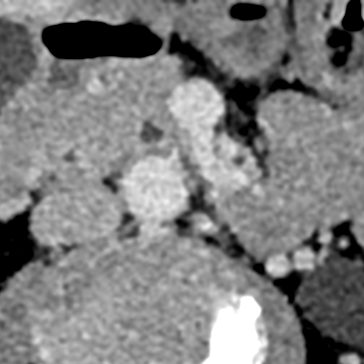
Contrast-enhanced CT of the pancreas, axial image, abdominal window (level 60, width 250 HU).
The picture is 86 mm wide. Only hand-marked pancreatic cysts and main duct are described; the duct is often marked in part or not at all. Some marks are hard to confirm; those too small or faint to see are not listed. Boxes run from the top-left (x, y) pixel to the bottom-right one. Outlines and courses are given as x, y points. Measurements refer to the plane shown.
Description: A cystic lesion is seen in the pancreas; it measures about 6 x 5 mm here. Cyst at (140, 122) to (162, 141).
Conclusion: Pancreatic cystic lesion.